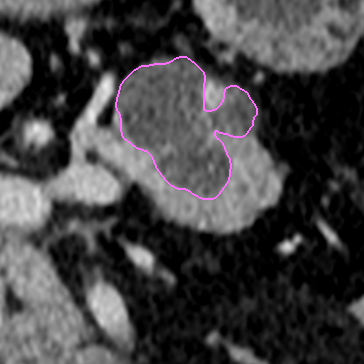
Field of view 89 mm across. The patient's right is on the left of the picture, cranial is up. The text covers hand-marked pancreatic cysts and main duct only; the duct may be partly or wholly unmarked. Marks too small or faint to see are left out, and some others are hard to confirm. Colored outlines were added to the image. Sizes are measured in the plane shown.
Contrast-enhanced CT of the pancreas, coronal reconstruction, 3 mm slab, field limited to the pancreas and its surroundings, soft-tissue window.
The pink outline marks a pancreatic cyst. A cyst is seen in the pancreas; it measures about 3.7 x 2.8 cm here. It measures about 10 HU.